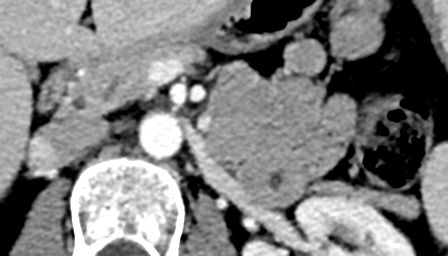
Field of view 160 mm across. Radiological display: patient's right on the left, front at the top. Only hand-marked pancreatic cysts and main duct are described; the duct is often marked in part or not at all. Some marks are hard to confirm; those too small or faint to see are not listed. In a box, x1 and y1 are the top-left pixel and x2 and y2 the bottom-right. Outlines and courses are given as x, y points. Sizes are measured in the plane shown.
Portal venous phase CT of the upper abdomen, axial image, 3 mm thick, window level 60, width 250 HU.
This slice shows a cyst in the pancreas, about 7 x 5 mm. The main pancreatic duct is cut across, about 3 mm wide. Position of the cyst: x1=268 y1=170 x2=281 y2=188. Position of the main duct: (111, 89).